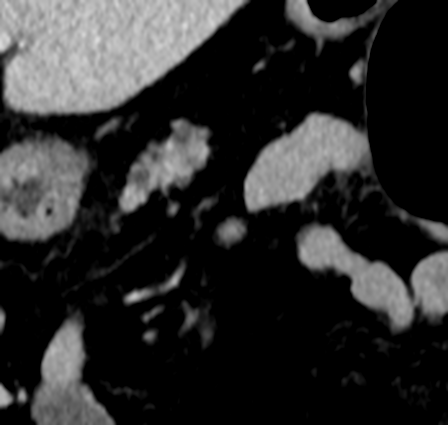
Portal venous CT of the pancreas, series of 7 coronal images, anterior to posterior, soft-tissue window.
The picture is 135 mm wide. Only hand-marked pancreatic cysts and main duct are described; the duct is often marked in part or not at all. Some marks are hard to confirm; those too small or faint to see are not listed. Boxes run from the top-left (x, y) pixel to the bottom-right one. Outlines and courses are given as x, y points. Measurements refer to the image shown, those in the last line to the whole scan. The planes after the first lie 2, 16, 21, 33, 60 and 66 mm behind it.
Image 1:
There are two pancreatic cystic lesions in view. From left to right on the picture: The first measures about 7 by 6 mm. The second is about 7 by 5 mm. First cyst: (128, 170) to (148, 191). Position of the second cyst: (172, 125) to (190, 146).
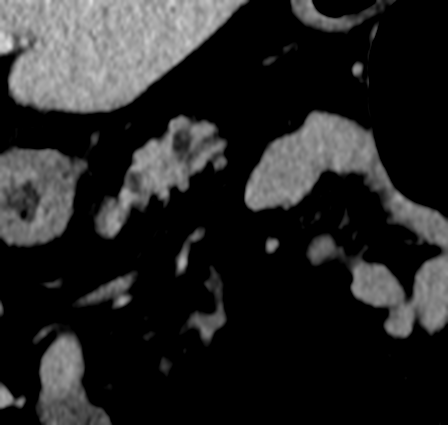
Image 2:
This plane shows two cystic lesions in the pancreas. From left to right on the picture: The first measures about 8 by 5 mm. The second measures about 10 by 6 mm. The main pancreatic duct is cut across, about 3 mm wide. Position of the first cyst: (126, 173) to (143, 195). Position of the second cyst: (172, 125) to (191, 158). Position of the main duct: (204, 141).
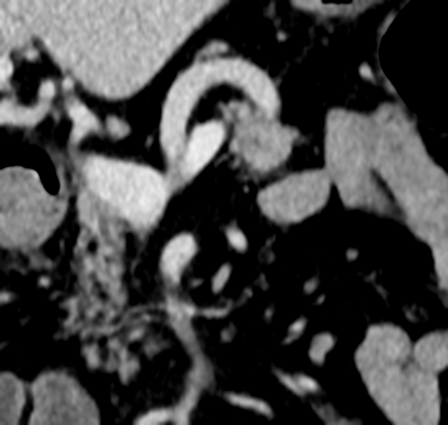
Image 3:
Pancreatic cystic lesion, about 10 by 5 mm in this plane. The main pancreatic duct is cut across, about 3 mm in diameter. Cyst at (84, 227) to (98, 259). Position of the main duct: (103, 224).
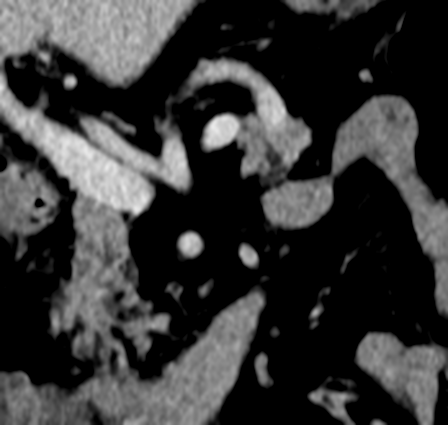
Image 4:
There is a pancreatic cystic lesion, measuring about 10 x 5 mm on this plane. Cyst at (265, 147) to (284, 178).
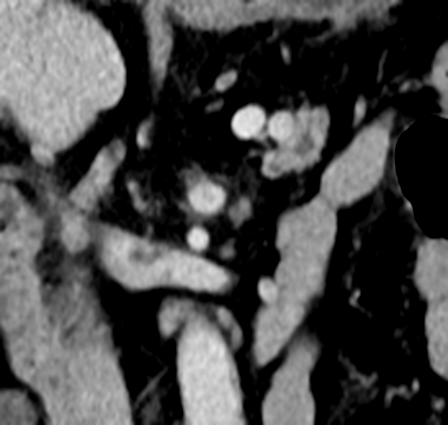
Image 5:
There is a pancreatic cystic lesion, measuring about 8 x 6 mm on this plane. Cyst at (293, 131) to (314, 156).
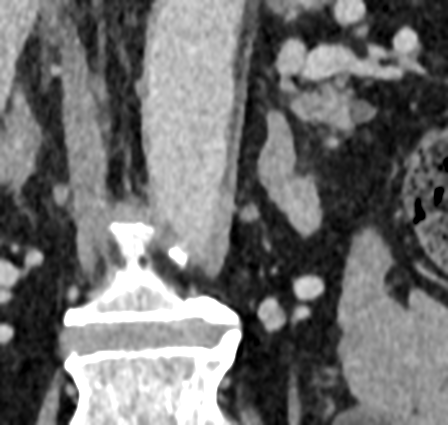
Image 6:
There is a pancreatic cystic lesion, measuring about 7 mm on this plane. Position of the cyst: (350, 100) to (370, 122).
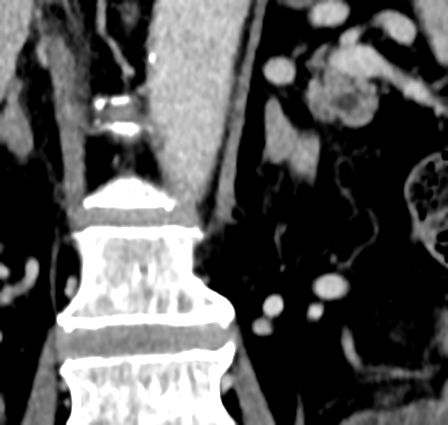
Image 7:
This plane shows a cystic lesion in the pancreas, about 8 by 5 mm. Cyst: (333, 99) to (357, 114).
Conclusion: Seven cystic lesions of the pancreas, the largest 14 mm. Main pancreatic duct up to about 3 mm.